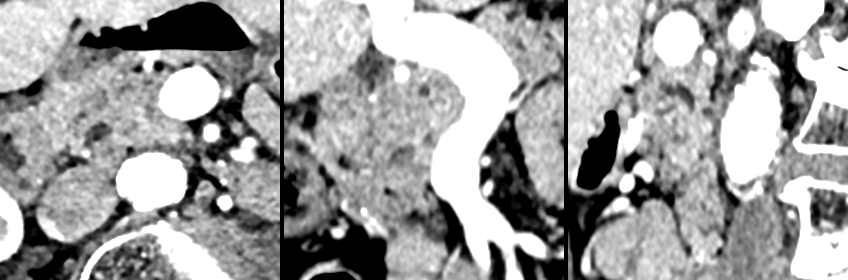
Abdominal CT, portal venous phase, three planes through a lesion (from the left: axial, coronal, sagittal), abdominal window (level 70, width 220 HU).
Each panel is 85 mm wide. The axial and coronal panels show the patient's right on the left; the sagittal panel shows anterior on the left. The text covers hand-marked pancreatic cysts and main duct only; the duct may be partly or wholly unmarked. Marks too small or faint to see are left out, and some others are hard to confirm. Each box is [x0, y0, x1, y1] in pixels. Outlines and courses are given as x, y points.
All three panels show a cystic lesion in the pancreas. Here it spans about 3 mm from side to side, 4 mm from front to back and 4 mm from top to bottom. The main pancreatic duct is visible on the coronal and sagittal panels, 2 to 4 mm in caliber. Position of the cyst on the axial panel: (149, 110). Cyst on the coronal panel: (427, 140). Cyst on the sagittal panel: (678, 140).